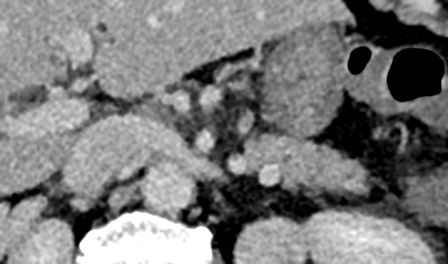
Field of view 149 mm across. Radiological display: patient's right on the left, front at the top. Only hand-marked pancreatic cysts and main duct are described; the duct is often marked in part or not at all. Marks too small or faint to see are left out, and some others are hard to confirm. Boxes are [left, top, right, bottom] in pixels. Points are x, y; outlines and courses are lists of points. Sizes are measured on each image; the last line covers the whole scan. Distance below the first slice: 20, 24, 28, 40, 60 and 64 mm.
CT of the pancreas, 7 axial slices from top to bottom, soft-tissue window.
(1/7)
There is a pancreatic cyst, measuring about 3 mm on this slice. Position of the cyst: (286, 158).
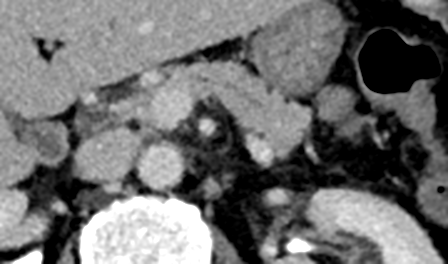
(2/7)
No pancreatic cyst is seen on this slice. The main pancreatic duct meets this plane in three places, about 2 mm wide. First duct segment at (203, 79). Position of the second duct segment: (227, 85). Third duct segment: (254, 102).
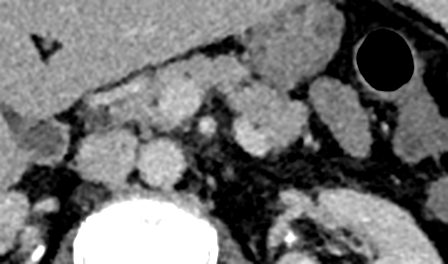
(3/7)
This slice shows a cyst in the pancreas, about 5 mm. The main pancreatic duct is cut across, about 2 mm in caliber. Cyst at (243, 83). Main duct: (186, 74).
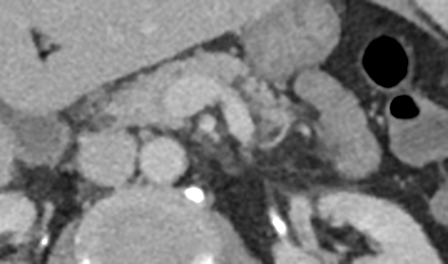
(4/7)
The main pancreatic duct is cut across, about 2 mm in caliber. Position of the main duct: (178, 73).
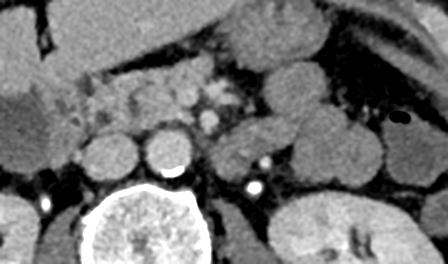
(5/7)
No pancreatic cyst is seen on this slice. The main pancreatic duct runs in this plane for about 14 mm, about 3 mm in caliber. Course of the main duct: 133,112 148,83.
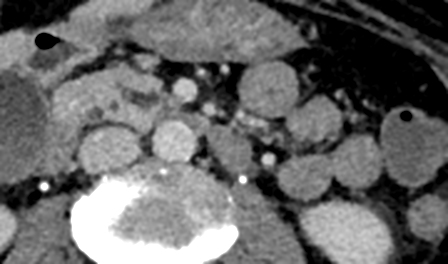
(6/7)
A cyst is seen in the pancreas; it measures about 13 x 6 mm here. The main duct crosses this plane, about 3 mm in diameter. Position of the cyst: [122, 88, 158, 108]. Main duct at (113, 106).
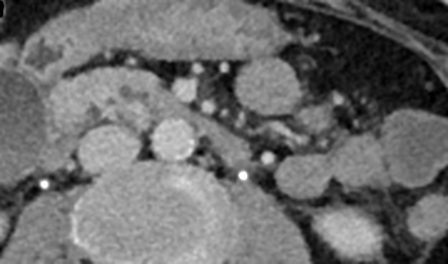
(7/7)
A cyst is seen in the pancreas; it measures about 10 by 4 mm here. The main pancreatic duct is cut across, about 3 mm wide. The edge of the cyst runs through 123,86 128,87 134,93 146,93 147,97 145,103 135,97 123,97 120,93 120,89. Main duct: (110, 101).
Impression: Three pancreatic cysts; the largest measures up to 17 mm. Main pancreatic duct up to about 3 mm.